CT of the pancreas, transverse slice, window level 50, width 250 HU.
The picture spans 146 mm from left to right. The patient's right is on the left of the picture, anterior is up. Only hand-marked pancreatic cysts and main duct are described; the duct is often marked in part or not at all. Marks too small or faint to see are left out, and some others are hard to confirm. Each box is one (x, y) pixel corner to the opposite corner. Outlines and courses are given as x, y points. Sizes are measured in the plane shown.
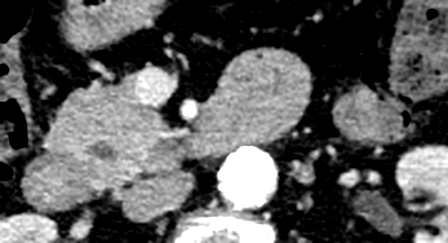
- Cysts: No pancreatic cyst is seen on this slice.
- Main duct: The main pancreatic duct is cut across, about 4 mm in caliber.
- Position: Position of the main duct: (103, 151).
- Impression: Main pancreatic duct up to about 4 mm in this view.